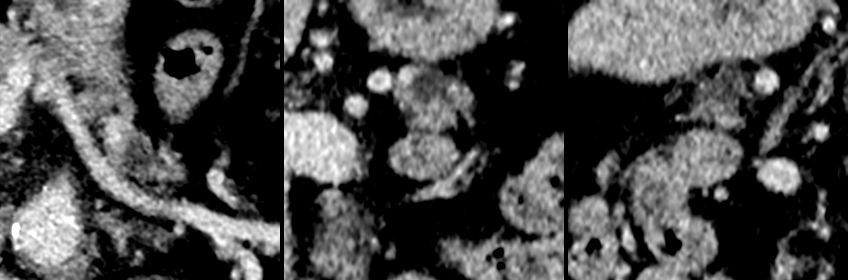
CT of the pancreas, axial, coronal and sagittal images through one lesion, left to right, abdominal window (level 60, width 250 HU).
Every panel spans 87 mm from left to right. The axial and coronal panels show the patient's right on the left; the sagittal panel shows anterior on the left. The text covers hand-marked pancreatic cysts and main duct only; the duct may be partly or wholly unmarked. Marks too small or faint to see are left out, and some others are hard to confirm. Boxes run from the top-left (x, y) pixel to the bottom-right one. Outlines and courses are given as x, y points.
The three planes cross in a pancreatic cyst. Here it spans about 12 mm from side to side, 13 mm from front to back and 13 mm from top to bottom. It measures about 0 HU. Cyst on the axial panel at (123, 135) to (160, 170). Cyst on the coronal panel at (411, 70) to (446, 105). Position of the cyst on the sagittal panel: (698, 65) to (738, 105).